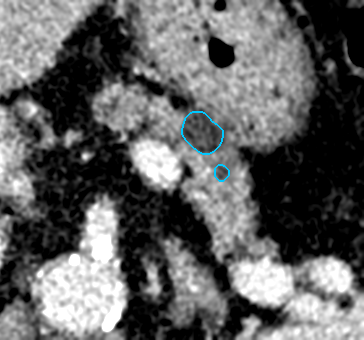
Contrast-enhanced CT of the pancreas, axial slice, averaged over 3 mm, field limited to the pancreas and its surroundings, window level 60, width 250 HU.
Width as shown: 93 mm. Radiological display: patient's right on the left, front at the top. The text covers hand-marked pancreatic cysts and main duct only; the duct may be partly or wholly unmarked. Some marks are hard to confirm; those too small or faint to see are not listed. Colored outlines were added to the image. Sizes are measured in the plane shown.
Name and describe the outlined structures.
The structures outlined in blue are cystic lesions of the pancreas. Two pancreatic cystic lesions are seen on this slice. From left to right on the picture: The first is about 11 x 8 mm. The second measures about 4 mm. The first measures about 10 HU, against about 65 HU in the tissue around it.